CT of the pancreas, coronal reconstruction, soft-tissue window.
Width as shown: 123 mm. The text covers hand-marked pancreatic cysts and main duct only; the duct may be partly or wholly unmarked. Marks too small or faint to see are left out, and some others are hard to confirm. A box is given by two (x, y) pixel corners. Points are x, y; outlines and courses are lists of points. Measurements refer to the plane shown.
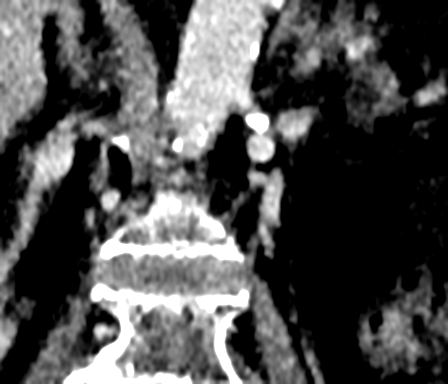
FINDINGS: Pancreatic cyst, about 1.3 x 1.0 cm in this plane. Its attenuation is about -15 HU. Position of the cyst: (343, 74)-(378, 119).
IMPRESSION: Pancreatic cyst.